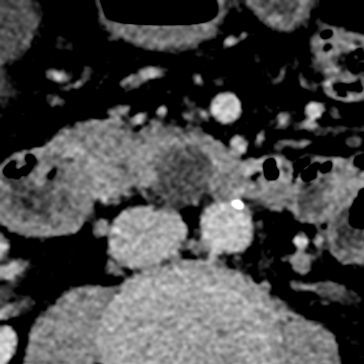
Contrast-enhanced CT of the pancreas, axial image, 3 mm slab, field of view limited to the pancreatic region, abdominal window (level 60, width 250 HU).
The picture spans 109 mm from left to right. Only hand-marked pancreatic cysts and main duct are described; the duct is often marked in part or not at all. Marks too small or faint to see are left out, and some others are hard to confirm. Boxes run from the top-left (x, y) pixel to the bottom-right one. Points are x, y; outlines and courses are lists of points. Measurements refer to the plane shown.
Description: There is a pancreatic cyst, measuring about 2.0 x 1.7 cm on this slice. Its attenuation is about 5 HU. The edge of the cyst runs through 184,144 194,145 204,152 210,159 214,171 207,181 207,189 200,197 191,203 176,207 170,205 161,197 155,185 155,166 173,146.
Conclusion: Cyst in the pancreas.